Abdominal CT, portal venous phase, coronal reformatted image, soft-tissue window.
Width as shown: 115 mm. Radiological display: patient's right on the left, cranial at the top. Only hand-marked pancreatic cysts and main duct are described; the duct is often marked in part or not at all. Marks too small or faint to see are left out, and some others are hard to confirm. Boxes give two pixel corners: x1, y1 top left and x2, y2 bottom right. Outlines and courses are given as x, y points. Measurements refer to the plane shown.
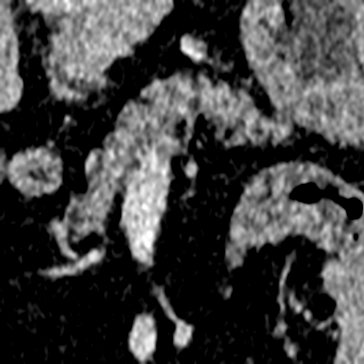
A cystic lesion is seen in the pancreas; it measures about 5 mm here. Cyst: x1=187 y1=96 x2=201 y2=110.